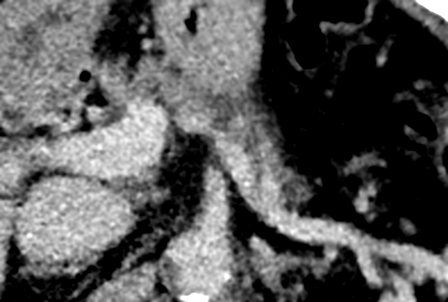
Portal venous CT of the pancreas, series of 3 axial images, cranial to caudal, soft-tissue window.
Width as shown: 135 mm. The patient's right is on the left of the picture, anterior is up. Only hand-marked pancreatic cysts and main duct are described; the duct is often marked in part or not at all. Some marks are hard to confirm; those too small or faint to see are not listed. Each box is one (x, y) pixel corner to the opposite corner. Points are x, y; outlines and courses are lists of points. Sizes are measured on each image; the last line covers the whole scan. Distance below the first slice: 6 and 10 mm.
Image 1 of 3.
There is a pancreatic cyst, measuring about 7 x 6 mm on this slice. Position of the cyst: (281, 178) to (303, 197).
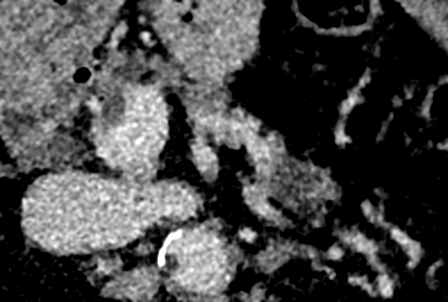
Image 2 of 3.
There is a pancreatic cyst, measuring about 14 x 13 mm on this slice. Its attenuation is about 10 HU. Cyst: (268, 158) to (312, 201).
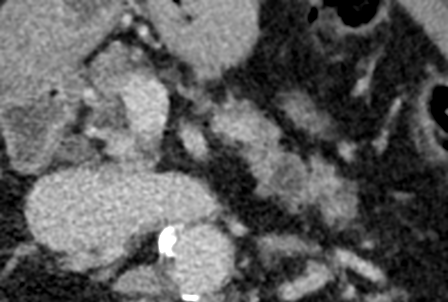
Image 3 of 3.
A cyst is seen in the pancreas; it measures about 12 x 10 mm here. Position of the cyst: (269, 159) to (302, 194).
Conclusion: One cyst in the pancreas, 18 mm.